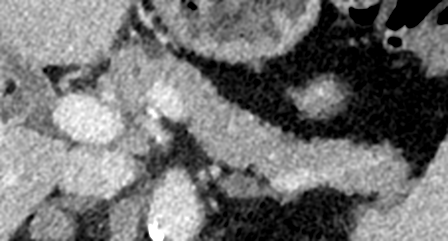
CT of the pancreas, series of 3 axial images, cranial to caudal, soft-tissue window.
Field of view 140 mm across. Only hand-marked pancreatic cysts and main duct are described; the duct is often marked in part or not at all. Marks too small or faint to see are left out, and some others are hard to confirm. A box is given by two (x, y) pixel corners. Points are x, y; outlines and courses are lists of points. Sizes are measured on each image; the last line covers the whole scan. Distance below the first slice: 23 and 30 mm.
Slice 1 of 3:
Two pancreatic cystic lesions are seen on this slice. They are listed from left to right on the picture. The first is about 3 mm. The second measures about 7 by 6 mm. First cyst: (135, 71). Second cyst: (143, 40)-(163, 61).
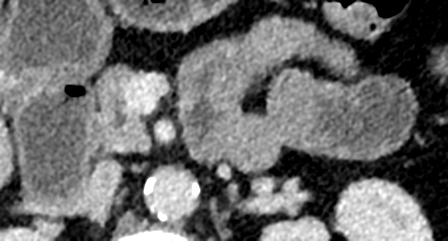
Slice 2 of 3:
This slice shows a cystic lesion in the pancreas, about 8 x 4 mm. Cyst at (113, 100)-(126, 125).
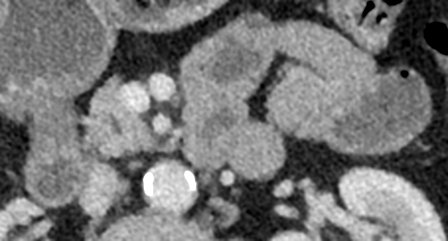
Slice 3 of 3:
No pancreatic cyst is seen on this slice. The main pancreatic duct is cut across, about 3 mm wide. Main duct: (116, 127).
Summary: Three cystic lesions of the pancreas, the largest 9 mm.